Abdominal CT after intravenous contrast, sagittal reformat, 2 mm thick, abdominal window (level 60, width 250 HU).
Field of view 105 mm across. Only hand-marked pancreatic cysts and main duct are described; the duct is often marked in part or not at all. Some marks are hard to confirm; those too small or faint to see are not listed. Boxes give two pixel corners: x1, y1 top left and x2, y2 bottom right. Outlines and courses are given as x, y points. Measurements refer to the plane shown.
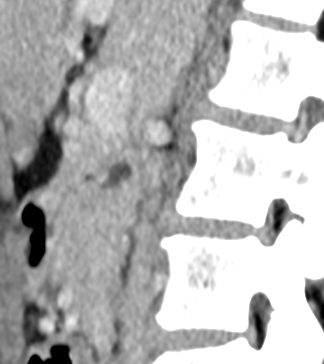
FINDINGS: This plane shows a cyst in the pancreas, about 8 by 7 mm. The main pancreatic duct is cut across, about 3 mm in diameter. Outline of the cyst: 120,161 123,161 128,165 129,174 126,177 112,183 108,179 108,166 113,162. Position of the main duct: (88, 176).
Summary: Cyst in the pancreas. Main duct up to about 3 mm wide where seen.